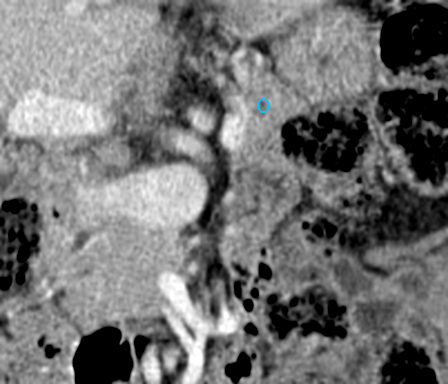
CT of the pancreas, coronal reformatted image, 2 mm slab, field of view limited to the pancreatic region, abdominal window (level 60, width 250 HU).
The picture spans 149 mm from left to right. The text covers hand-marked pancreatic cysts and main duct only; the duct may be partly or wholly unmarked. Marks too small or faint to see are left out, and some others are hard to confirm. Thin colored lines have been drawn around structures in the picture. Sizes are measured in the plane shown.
FINDINGS: The blue outline marks the main pancreatic duct. This plane does not pass through a cyst. The main duct crosses this plane, about 3 mm in diameter.
Impression: Main duct up to about 3 mm wide where seen.